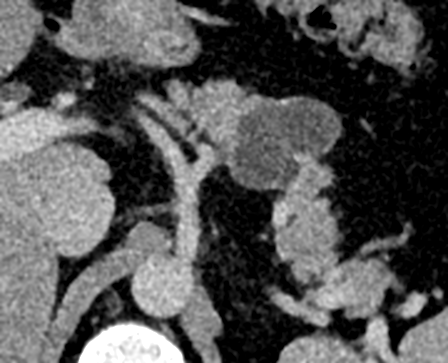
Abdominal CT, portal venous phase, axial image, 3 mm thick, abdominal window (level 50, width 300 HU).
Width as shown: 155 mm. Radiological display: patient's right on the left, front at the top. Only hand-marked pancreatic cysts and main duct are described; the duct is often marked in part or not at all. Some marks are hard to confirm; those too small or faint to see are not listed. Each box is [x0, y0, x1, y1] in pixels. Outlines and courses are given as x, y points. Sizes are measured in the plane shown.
On this image: Pancreatic cyst, about 41 x 29 mm in this plane. Its attenuation is about 10 HU. The edge of the cyst runs through 297,100 309,100 327,107 336,118 337,131 335,135 325,149 316,156 301,152 294,155 299,165 298,173 295,179 286,186 254,188 241,183 235,175 232,163 232,152 238,143 237,125 239,119 262,105 284,106.
Conclusion: Pancreatic cyst, up to 41 mm.